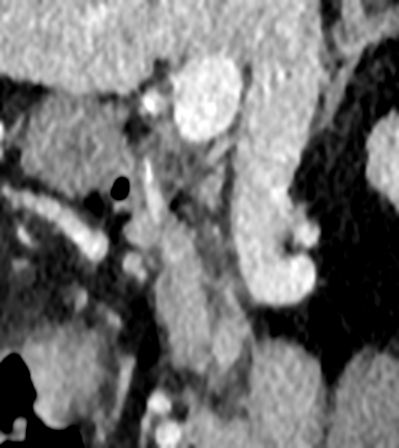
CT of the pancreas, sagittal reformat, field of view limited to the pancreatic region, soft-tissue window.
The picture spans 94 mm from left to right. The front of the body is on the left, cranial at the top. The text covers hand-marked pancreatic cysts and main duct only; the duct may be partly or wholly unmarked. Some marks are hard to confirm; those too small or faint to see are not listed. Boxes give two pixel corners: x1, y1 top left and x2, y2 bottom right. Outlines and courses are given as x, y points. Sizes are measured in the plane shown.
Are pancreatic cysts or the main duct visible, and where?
No pancreatic cyst is seen on this plane. The main duct crosses this plane, about 4 mm in caliber. Main duct: (212, 299).